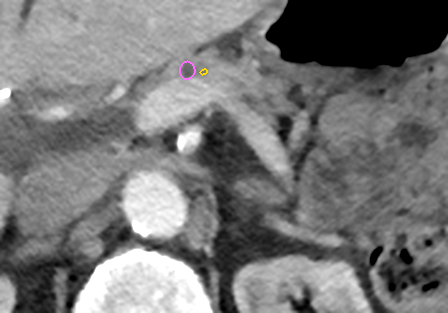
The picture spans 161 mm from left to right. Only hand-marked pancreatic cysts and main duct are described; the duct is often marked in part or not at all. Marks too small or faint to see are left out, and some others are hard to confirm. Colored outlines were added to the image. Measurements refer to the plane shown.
Portal venous CT of the pancreas, axial image, 3 mm slab, field limited to the pancreas and its surroundings, soft-tissue window.
{"outlines": "The pink outline marks a pancreatic cyst. The yellow outline marks the main pancreatic duct.", "cysts": "There is a pancreatic cystic lesion, measuring about 6 by 5 mm on this slice.", "impression": "Pancreatic cystic lesion."}